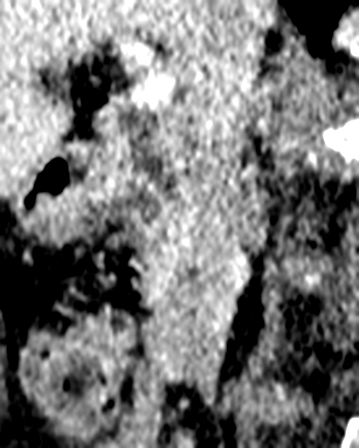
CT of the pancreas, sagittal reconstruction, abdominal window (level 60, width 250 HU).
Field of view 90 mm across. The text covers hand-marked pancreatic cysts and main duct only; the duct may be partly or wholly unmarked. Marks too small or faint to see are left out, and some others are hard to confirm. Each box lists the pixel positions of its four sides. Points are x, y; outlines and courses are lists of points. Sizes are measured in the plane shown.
Description: This plane shows a cystic lesion in the pancreas, about 15 x 13 mm. Outline of the cyst: (133, 189) (139, 189) (150, 199) (156, 200) (159, 203) (159, 211) (151, 219) (144, 220) (136, 208) (127, 207) (125, 214) (128, 220) (139, 230) (142, 239) (137, 243) (125, 245) (122, 241) (124, 234) (117, 224) (117, 214) (102, 204) (116, 197) (126, 195).
IMPRESSION: Pancreatic cystic lesion.